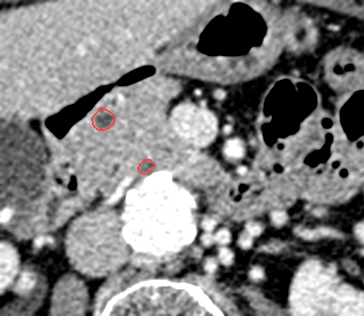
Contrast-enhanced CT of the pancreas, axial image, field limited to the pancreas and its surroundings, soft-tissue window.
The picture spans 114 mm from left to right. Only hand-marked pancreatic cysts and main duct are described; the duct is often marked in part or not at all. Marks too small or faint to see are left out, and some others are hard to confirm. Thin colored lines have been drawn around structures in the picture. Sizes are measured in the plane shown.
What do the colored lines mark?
The structures outlined in red are cystic lesions of the pancreas. Two pancreatic cystic lesions are seen on this slice. They are listed from left to right on the picture. The first measures about 7 by 6 mm. The second measures about 5 mm.